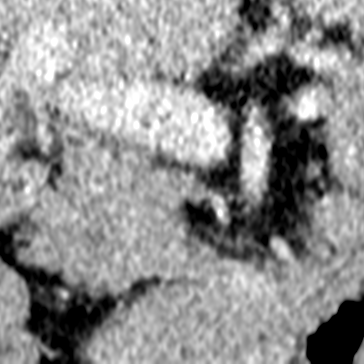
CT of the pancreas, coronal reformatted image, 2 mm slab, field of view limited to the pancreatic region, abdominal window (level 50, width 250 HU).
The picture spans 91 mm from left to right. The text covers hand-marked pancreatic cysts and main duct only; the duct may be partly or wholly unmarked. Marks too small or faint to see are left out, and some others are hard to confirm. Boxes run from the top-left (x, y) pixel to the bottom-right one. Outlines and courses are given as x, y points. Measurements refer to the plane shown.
On this image: A cystic lesion is seen in the pancreas; it measures about 9 x 4 mm here. Cyst at (150, 154) to (184, 172).
Conclusion: Cystic lesion in the pancreas.